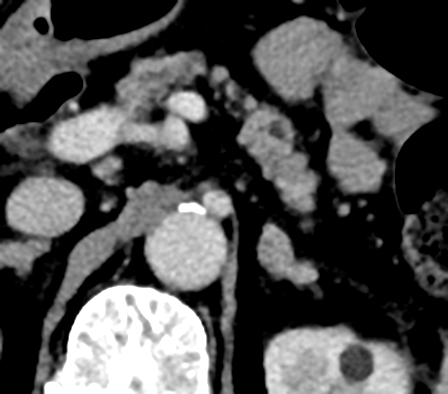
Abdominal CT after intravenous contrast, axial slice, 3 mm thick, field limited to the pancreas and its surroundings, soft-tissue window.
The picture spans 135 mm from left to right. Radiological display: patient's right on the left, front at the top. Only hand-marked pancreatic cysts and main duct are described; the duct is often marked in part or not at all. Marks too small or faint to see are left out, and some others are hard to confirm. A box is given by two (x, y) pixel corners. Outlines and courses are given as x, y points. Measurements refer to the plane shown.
Pancreatic cystic lesion, about 6 x 5 mm in this plane. The main duct crosses this plane, about 3 mm in diameter. Position of the cyst: (268, 121)-(283, 138). Main duct at (152, 75).